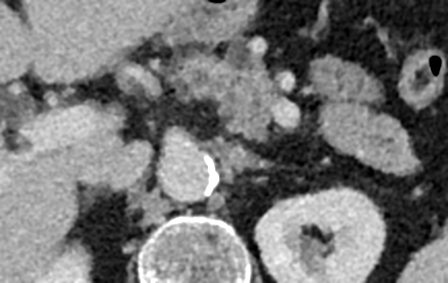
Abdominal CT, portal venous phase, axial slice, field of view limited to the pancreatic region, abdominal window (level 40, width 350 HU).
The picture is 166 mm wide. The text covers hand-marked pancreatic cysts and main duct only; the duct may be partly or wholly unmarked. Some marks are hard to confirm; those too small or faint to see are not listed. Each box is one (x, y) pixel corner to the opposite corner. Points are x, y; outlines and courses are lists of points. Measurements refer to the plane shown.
- Cysts: There are two pancreatic cystic lesions in view. They are listed from left to right on the picture. The first is about 5 mm. The second is about 12 by 9 mm.
- Measurements: The second measures about 0 HU.
- Position: First cyst: (199, 77). Position of the second cyst: (226, 38) to (252, 65).
- Impression: Two pancreatic cysts in this view.